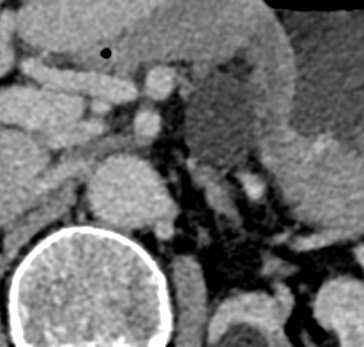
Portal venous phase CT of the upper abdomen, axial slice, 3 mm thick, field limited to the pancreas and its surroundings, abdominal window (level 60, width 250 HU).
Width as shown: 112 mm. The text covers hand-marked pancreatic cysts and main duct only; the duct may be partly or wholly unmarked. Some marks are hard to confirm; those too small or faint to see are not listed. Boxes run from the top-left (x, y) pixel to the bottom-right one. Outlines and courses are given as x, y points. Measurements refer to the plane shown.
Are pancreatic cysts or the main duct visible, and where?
Pancreatic cystic lesion, about 2.9 x 2.3 cm in this plane. Its attenuation is about 5 HU. Cyst at (183, 73) to (256, 164).